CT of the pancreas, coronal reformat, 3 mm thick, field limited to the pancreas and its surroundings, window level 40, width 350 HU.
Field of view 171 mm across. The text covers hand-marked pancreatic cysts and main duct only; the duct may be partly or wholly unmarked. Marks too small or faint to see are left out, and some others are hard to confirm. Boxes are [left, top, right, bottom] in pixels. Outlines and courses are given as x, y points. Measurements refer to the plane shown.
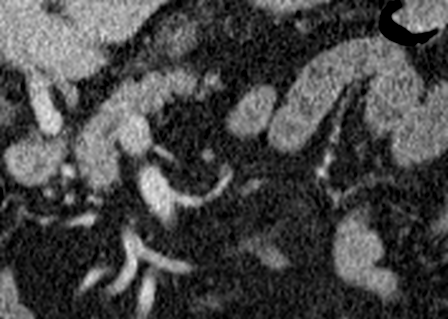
No pancreatic cyst is seen on this plane. The main pancreatic duct is cut across, about 3 mm in caliber. Position of the main duct: (109, 129).